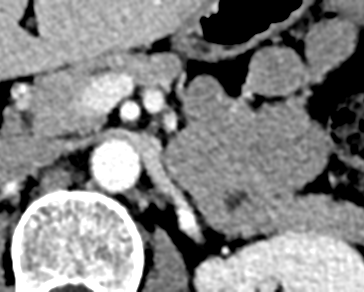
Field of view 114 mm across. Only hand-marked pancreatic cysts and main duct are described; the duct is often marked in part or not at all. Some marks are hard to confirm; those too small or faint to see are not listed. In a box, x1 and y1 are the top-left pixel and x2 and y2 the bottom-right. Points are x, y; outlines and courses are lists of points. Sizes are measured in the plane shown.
Abdominal CT after intravenous contrast, axial image, 3 mm slab, field of view limited to the pancreatic region, abdominal window (level 70, width 220 HU).
Findings: A cystic lesion is seen in the pancreas; it measures about 8 x 5 mm here. The main pancreatic duct is cut across, about 3 mm in diameter. Outline of the cyst: 237,191 244,191 249,199 237,207 229,209 225,200 228,195 234,194. Position of the main duct: (92, 72).
Summary: Pancreatic cystic lesion. Main pancreatic duct up to about 3 mm in this view.